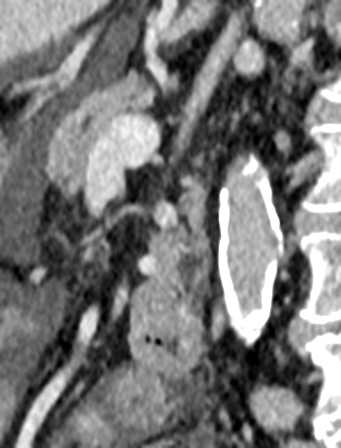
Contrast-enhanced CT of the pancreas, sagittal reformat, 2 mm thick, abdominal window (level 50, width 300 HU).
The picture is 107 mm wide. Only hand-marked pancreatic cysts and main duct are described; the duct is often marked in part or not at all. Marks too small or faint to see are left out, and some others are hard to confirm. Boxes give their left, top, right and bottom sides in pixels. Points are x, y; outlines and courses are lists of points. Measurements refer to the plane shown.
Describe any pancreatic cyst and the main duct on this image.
No pancreatic cyst is seen on this plane. The main duct crosses this plane, about 2 mm in diameter. Position of the main duct: (88, 118).